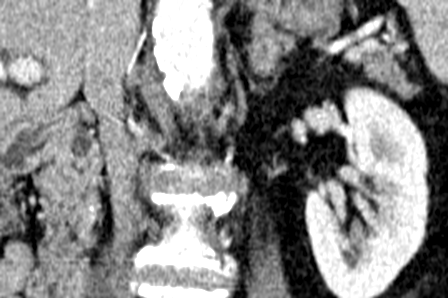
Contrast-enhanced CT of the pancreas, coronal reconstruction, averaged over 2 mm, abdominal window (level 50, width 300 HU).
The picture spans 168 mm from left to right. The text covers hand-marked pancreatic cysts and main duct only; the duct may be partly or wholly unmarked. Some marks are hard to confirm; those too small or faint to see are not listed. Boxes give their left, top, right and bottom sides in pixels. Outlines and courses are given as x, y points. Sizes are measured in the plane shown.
Findings: The main duct crosses this plane, about 3 mm in caliber. Main duct at (72, 163).
Impression: Main pancreatic duct up to about 3 mm in this view.